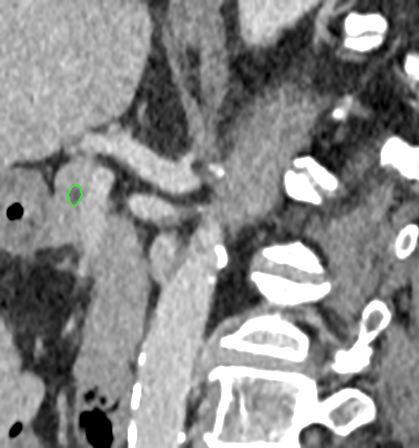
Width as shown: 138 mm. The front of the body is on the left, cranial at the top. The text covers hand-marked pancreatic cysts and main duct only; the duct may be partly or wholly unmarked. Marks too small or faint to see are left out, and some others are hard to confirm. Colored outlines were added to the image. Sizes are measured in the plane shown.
Abdominal CT, portal venous phase, sagittal reformatted image, field of view limited to the pancreatic region, soft-tissue window.
The green outline marks the main pancreatic duct. No pancreatic cyst is seen on this plane. The main duct crosses this plane, about 4 mm in caliber.